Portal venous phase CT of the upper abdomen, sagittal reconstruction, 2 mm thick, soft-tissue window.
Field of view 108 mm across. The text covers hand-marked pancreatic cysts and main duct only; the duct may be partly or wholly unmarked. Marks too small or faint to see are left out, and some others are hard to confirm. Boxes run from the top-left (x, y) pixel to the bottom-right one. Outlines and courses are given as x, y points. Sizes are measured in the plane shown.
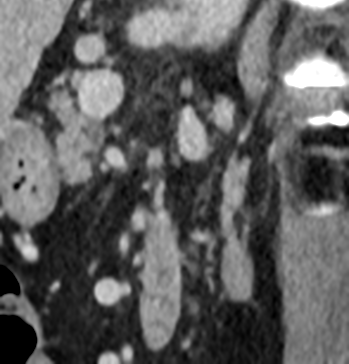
Findings: This plane shows a cystic lesion in the pancreas, about 5 mm. Cyst: (93, 137).
Summary: Cystic lesion in the pancreas.